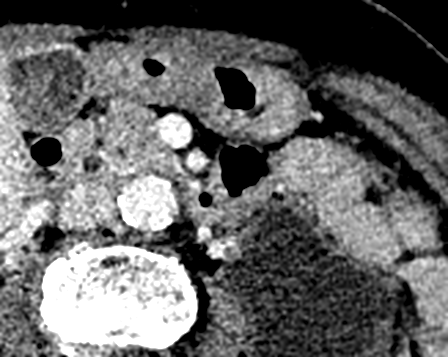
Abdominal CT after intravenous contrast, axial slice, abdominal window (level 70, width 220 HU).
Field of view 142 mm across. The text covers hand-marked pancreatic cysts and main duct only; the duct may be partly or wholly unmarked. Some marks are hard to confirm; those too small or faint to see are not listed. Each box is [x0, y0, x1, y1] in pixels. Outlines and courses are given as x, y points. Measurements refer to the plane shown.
On this image: This slice does not pass through a cyst. The main duct crosses this plane, about 3 mm in caliber. Main duct: (121, 152).
Summary: Main pancreatic duct up to about 3 mm in this view.